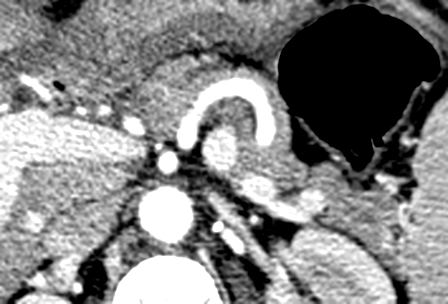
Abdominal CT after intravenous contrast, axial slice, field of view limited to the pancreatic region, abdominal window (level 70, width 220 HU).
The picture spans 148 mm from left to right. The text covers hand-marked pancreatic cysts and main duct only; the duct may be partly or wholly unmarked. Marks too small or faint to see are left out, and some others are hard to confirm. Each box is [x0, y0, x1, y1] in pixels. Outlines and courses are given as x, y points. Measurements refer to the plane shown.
FINDINGS: There is a pancreatic cystic lesion, measuring about 3 mm on this slice. It comes within 1 mm of the main duct here. The main pancreatic duct meets this plane in two places, about 3 mm wide. Cyst: (203, 68). Position of the first duct segment: (192, 73). Position of the second duct segment: (215, 67).
IMPRESSION: Pancreatic cystic lesion. Main pancreatic duct up to about 3 mm in this view.